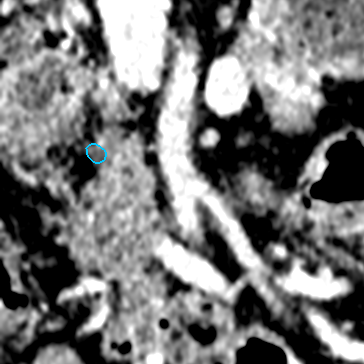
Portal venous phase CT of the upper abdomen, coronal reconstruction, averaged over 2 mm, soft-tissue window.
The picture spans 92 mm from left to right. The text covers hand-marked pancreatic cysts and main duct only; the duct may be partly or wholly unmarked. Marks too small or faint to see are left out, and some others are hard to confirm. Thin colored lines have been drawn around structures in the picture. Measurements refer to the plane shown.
The blue outline marks a pancreatic cyst. This plane shows a cystic lesion in the pancreas, about 5 mm.